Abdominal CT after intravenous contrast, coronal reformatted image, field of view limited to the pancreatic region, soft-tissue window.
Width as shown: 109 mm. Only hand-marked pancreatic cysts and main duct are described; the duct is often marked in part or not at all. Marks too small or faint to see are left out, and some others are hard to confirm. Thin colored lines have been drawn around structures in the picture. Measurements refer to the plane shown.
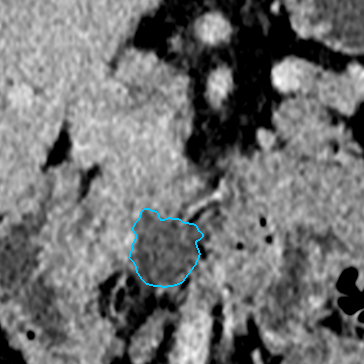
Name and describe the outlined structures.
The structure outlined in blue is a cystic lesion of the pancreas. This plane shows a cystic lesion in the pancreas, about 2.4 x 2.2 cm. Its attenuation is about 10 HU.